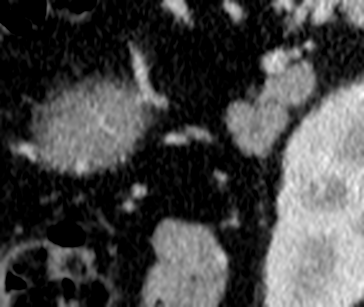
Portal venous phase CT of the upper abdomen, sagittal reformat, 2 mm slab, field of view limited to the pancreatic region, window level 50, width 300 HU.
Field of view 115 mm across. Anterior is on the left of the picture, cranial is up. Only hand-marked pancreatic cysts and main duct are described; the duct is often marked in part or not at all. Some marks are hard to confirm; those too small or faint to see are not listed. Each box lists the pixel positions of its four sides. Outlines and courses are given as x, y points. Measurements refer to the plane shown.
A cyst is seen in the pancreas; it measures about 6 x 3 mm here. Cyst: left=250, top=117, right=260, bottom=135.